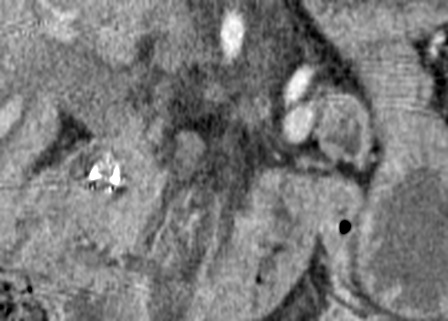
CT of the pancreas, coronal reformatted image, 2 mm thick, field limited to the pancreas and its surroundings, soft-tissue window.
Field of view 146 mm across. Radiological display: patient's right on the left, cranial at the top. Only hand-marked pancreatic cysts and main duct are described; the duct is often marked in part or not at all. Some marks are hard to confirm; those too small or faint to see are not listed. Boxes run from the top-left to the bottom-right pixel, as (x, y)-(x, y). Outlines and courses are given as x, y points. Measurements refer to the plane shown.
Pancreatic cystic lesion, about 13 by 11 mm in this plane. Outline of the cyst: (342, 120) (344, 120) (349, 127) (355, 122) (360, 123) (360, 147) (353, 156) (345, 153) (328, 139) (329, 135) (336, 133) (340, 129).